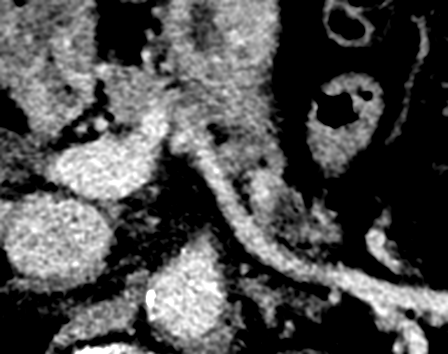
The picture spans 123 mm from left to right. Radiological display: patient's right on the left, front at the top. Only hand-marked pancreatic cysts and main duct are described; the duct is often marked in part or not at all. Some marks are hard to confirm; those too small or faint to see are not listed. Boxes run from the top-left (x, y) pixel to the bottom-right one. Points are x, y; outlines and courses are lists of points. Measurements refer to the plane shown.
Abdominal CT, portal venous phase, axial image, averaged over 3 mm, abdominal window (level 70, width 220 HU).
Findings: This slice shows a cystic lesion in the pancreas, about 12 by 10 mm. It measures about 5 HU. Cyst: (271, 191) to (312, 231).
Summary: Pancreatic cystic lesion.